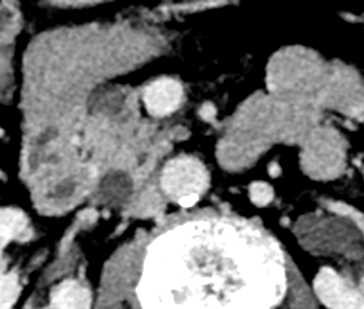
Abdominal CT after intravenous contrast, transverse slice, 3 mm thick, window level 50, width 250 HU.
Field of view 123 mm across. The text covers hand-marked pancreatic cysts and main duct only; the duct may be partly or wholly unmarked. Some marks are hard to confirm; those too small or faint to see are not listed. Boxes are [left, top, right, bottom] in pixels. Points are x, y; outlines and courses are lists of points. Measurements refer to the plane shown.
This slice shows a cyst in the pancreas, about 16 by 10 mm. Its attenuation is about 20 HU. The main pancreatic duct is cut across, about 5 mm in diameter. The edge of the cyst runs through 97,86 105,89 115,89 124,96 122,113 127,114 127,118 124,121 113,119 104,112 91,111 89,109 89,94. Main duct: (142, 157).